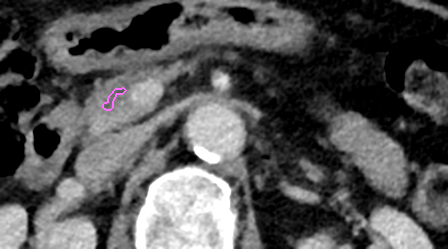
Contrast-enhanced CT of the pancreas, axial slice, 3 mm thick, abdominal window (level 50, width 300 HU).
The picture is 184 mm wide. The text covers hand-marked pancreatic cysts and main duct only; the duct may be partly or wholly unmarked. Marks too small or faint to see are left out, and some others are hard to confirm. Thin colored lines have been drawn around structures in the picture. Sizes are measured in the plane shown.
Description: The pink outline marks the main pancreatic duct. This slice does not pass through a cyst. The main duct can be followed for about 11 mm on this slice, about 3 mm wide.
Conclusion: Main duct up to about 3 mm wide where seen.